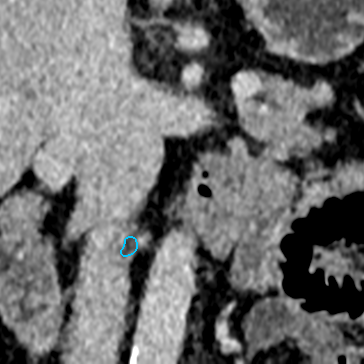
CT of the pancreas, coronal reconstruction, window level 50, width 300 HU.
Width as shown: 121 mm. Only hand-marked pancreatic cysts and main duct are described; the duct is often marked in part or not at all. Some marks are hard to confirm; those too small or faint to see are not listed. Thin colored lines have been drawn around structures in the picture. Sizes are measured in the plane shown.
- Outlines: The blue outline marks a pancreatic cyst.
- Cysts: This plane shows a cyst in the pancreas, about 6 x 4 mm.
- Impression: Cyst in the pancreas.